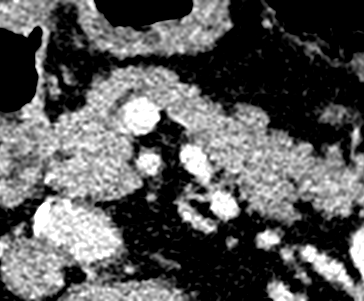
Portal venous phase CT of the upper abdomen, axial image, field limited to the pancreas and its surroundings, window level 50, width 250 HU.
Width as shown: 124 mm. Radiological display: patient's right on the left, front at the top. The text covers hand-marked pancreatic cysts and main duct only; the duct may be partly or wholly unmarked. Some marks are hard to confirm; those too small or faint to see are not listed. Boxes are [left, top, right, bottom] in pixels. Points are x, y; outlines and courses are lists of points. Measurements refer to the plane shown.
A 15 mm stretch of the main pancreatic duct lies in the plane, about 4 mm in caliber. Course of the main duct: 112,111 123,99 145,87.